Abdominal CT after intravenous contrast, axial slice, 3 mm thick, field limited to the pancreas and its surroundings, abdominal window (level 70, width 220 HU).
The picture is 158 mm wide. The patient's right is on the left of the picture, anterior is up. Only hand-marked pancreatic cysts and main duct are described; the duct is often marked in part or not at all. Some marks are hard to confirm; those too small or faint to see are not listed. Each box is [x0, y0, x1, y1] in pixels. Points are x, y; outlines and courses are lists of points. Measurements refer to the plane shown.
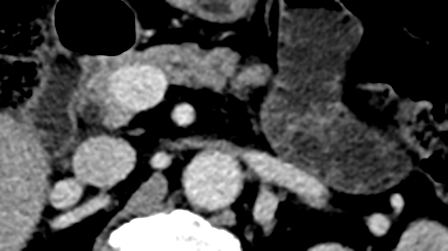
{"main duct": "The main duct crosses this plane, about 2 mm wide.", "position": "Main duct at (176, 64).", "impression": "Main duct up to about 2 mm wide where seen."}